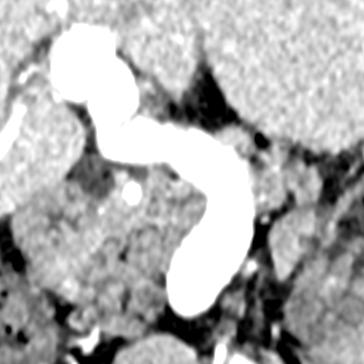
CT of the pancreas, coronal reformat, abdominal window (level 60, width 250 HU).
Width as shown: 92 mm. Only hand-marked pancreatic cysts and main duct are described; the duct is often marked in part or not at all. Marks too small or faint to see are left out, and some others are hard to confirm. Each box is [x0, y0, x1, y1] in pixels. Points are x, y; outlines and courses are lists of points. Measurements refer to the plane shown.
Description: A cyst is seen in the pancreas; it measures about 4 mm here. The main pancreatic duct meets this plane in two places, about 3 mm wide. Cyst: (123, 253). First duct segment at (176, 201). Second duct segment at (256, 163).
Summary: Pancreatic cyst, up to 4 mm. Main duct up to about 3 mm wide where seen.